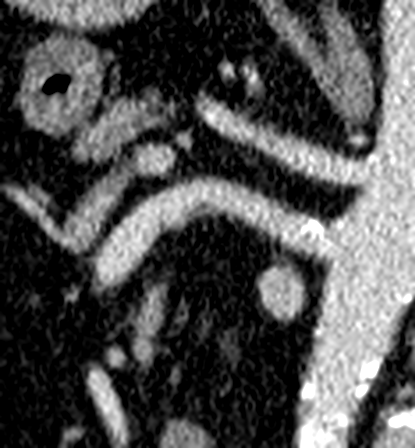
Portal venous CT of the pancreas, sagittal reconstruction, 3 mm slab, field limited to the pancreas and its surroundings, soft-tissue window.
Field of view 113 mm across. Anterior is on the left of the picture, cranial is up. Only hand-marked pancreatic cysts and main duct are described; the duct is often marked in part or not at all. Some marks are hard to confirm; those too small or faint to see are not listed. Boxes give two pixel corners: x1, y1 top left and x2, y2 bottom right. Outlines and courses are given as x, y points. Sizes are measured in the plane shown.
{"cysts": "This plane shows a cyst in the pancreas, about 10 by 6 mm.", "position": "Cyst: x1=217 y1=328 x2=239 y2=365.", "impression": "Cyst in the pancreas."}